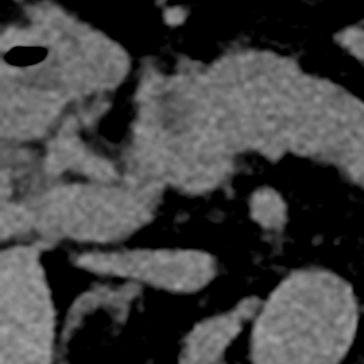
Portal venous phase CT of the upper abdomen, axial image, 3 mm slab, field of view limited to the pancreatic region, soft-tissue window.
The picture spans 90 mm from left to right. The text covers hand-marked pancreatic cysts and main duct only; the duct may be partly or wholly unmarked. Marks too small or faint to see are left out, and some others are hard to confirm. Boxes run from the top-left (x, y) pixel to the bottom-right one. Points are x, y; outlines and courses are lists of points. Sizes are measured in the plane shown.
FINDINGS: A cystic lesion is seen in the pancreas; it measures about 11 by 10 mm here. Its attenuation is about 10 HU; the surrounding tissue measures about 35 HU. Position of the cyst: (154, 91) to (192, 135).
Impression: Pancreatic cystic lesion.